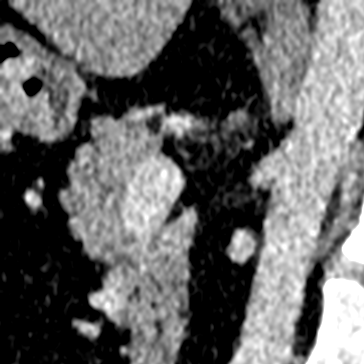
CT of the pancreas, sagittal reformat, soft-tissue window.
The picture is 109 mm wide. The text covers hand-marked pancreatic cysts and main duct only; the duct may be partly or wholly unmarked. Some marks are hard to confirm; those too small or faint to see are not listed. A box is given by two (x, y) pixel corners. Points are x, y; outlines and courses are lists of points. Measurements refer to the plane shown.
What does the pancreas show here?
A cystic lesion is seen in the pancreas; it measures about 4 mm here. Cyst at (107, 189).